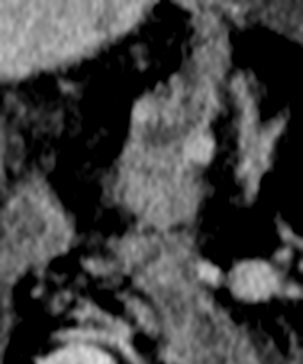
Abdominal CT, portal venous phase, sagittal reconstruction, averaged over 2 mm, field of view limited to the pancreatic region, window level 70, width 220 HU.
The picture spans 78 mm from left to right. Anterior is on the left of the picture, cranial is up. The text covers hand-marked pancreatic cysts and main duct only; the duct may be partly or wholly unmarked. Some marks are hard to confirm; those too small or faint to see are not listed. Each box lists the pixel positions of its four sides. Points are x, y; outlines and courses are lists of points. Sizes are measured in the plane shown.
There is a pancreatic cystic lesion, measuring about 1.5 x 1.0 cm on this plane. Its attenuation is about 25 HU. The main duct crosses this plane, about 2 mm in caliber. Cyst at left=144, top=116, right=197, bottom=151. Main duct at (147, 170).